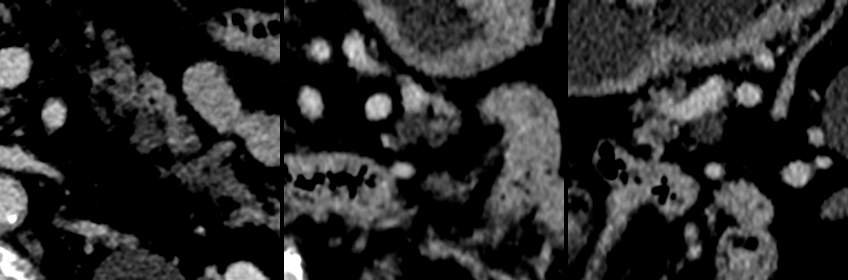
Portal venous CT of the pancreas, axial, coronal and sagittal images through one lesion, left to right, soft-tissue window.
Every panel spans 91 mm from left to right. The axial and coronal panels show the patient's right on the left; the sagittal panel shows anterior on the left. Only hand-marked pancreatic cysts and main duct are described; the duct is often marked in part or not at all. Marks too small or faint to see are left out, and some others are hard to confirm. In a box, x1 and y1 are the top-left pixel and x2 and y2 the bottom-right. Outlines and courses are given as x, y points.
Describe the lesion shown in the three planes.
The three planes cross in a pancreatic cyst. Here it spans about 10 mm from side to side, 10 mm from front to back and 13 mm from top to bottom. It measures about 5 HU. Cyst on the axial panel: x1=135 y1=119 x2=162 y2=148. Cyst on the coronal panel at x1=398 y1=112 x2=429 y2=151. Cyst on the sagittal panel: x1=690 y1=112 x2=719 y2=150.